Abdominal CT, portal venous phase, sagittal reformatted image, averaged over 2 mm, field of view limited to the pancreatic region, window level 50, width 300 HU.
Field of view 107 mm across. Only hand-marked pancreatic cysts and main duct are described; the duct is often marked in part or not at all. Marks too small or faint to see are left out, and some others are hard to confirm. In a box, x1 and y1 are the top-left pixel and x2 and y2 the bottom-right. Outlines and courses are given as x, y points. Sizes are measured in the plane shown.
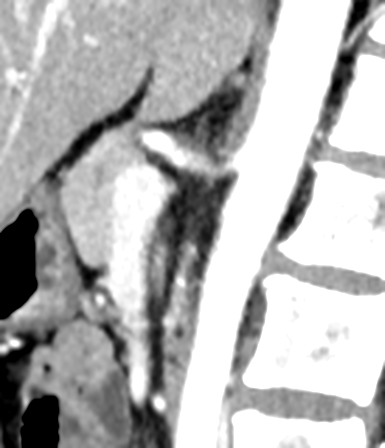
This plane does not pass through a cyst. The main pancreatic duct is cut across, about 2 mm wide. Main duct: (99, 172).